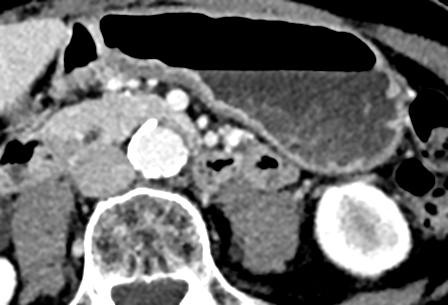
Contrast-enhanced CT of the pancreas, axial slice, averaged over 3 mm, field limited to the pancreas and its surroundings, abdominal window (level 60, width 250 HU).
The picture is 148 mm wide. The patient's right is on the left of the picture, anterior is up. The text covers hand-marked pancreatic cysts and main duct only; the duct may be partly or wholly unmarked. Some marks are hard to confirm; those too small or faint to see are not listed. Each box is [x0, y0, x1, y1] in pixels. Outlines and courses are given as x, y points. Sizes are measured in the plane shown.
Findings: This slice does not pass through a cyst. The main duct crosses this plane, about 4 mm wide. Main duct at (92, 135).
Conclusion: Main duct up to about 4 mm wide where seen.